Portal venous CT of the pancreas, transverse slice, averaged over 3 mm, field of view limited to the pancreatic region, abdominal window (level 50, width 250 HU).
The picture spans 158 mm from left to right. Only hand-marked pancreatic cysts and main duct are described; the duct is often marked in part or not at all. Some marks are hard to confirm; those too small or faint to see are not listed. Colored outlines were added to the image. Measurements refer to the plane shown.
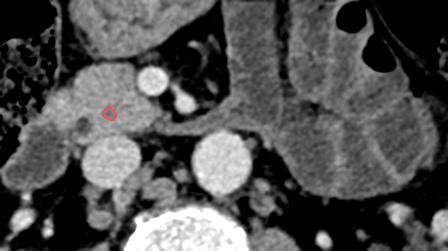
FINDINGS: The structure outlined in red is the main pancreatic duct. This slice does not pass through a cyst. The main pancreatic duct is cut across, about 3 mm in diameter.
Impression: Main pancreatic duct up to about 3 mm in this view.